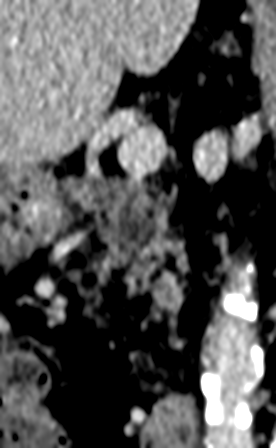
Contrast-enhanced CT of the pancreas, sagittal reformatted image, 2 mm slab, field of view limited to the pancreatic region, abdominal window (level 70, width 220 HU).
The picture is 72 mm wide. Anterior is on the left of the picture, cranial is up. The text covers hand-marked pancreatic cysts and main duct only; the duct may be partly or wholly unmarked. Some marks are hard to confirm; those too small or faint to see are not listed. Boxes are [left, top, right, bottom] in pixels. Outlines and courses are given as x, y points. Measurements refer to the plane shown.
- Cysts: There is a pancreatic cyst, measuring about 10 by 7 mm on this plane.
- Position: Outline of the cyst: 127,205 142,219 151,221 153,225 151,231 140,233 132,238 121,234 120,212.
- Impression: Pancreatic cyst.